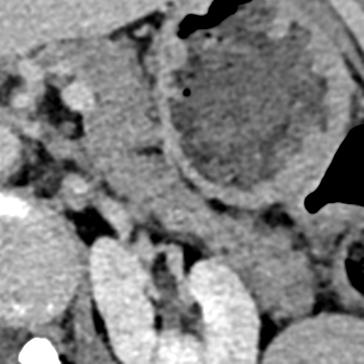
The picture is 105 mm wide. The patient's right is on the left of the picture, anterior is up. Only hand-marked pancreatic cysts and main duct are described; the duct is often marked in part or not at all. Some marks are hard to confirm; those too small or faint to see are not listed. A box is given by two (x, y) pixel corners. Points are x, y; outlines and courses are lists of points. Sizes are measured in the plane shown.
Portal venous phase CT of the upper abdomen, transverse slice, field of view limited to the pancreatic region, window level 50, width 250 HU.
On this image: The main duct crosses this plane, about 1 mm wide. Position of the main duct: (129, 152).
Summary: Main duct up to about 1 mm wide where seen.